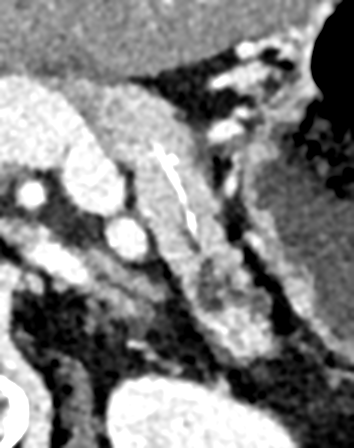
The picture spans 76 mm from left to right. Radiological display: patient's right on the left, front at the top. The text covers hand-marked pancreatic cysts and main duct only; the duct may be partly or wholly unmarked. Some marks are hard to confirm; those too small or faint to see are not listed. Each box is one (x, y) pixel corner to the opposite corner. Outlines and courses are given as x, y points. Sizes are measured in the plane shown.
Portal venous phase CT of the upper abdomen, axial slice, abdominal window (level 50, width 250 HU).
{"cysts": "This slice shows a cystic lesion in the pancreas, about 8 by 5 mm.", "main duct": "A 20 mm stretch of the main pancreatic duct lies in the plane, 3 to 5 mm in diameter.", "position": "Outline of the cyst: 241,291 264,293 268,299 268,310 256,313 245,304 236,301 235,294. The main duct runs through 186,233 206,267 214,305.", "impression": "Pancreatic cystic lesion. Main duct up to about 5 mm wide where seen."}